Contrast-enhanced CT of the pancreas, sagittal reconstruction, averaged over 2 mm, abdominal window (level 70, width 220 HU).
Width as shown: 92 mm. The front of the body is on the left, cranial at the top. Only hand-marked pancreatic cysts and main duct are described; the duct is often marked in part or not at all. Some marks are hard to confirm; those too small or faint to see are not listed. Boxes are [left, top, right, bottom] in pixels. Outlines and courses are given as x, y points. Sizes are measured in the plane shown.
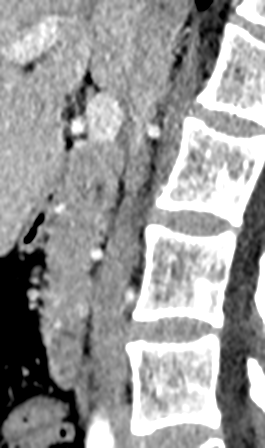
Description: No pancreatic cyst is seen on this plane. The main pancreatic duct is cut across, about 3 mm wide. Position of the main duct: (99, 187).
Conclusion: Main pancreatic duct up to about 3 mm in this view.